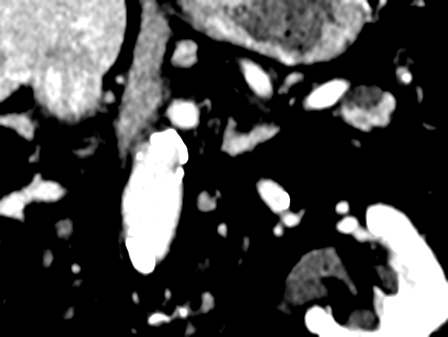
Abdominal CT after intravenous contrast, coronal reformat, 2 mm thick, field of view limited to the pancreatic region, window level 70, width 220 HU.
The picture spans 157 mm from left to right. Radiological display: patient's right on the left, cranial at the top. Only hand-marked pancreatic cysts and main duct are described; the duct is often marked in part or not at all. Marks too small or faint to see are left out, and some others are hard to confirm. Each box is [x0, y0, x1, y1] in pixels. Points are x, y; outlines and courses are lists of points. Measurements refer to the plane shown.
FINDINGS: There is a pancreatic cyst, measuring about 15 x 11 mm on this plane. Its attenuation is about 20 HU. The edge of the cyst runs through 368,78 375,80 382,92 381,98 376,107 371,109 365,109 358,106 349,107 341,101 341,98 344,95 353,91 357,86.
Summary: Pancreatic cyst, up to 15 mm.